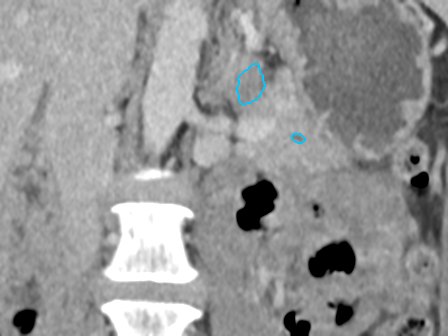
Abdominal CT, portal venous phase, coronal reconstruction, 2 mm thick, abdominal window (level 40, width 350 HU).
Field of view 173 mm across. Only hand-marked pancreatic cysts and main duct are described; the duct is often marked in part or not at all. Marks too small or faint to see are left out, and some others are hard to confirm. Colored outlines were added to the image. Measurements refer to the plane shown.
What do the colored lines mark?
The structure outlined in blue is the main pancreatic duct. The main duct is cut in two separate segments on this plane, 3 to 14 mm in caliber.